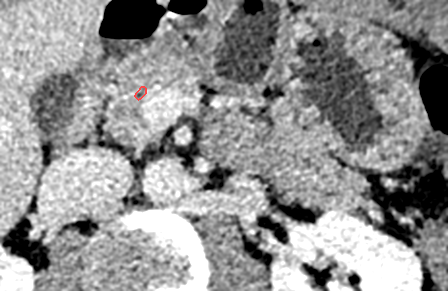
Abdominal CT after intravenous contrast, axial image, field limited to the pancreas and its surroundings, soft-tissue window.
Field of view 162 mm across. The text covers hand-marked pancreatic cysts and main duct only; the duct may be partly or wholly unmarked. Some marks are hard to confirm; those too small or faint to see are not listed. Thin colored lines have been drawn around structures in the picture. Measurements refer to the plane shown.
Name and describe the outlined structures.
The red outline marks the main pancreatic duct. No pancreatic cyst is seen on this slice. The main duct crosses this plane, about 3 mm in diameter.